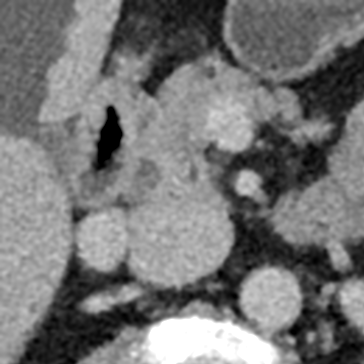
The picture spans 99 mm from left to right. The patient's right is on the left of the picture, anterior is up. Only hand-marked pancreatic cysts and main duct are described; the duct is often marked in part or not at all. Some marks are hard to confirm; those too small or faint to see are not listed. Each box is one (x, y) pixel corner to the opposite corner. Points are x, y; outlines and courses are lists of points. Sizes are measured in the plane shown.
Portal venous phase CT of the upper abdomen, axial slice, averaged over 3 mm, soft-tissue window.
Findings: This slice shows a cystic lesion in the pancreas, about 4 mm. The main duct is cut in two separate segments on this slice, about 3 mm in diameter. Cyst at (209, 72). First duct segment at (184, 136). Position of the second duct segment: (193, 171).
IMPRESSION: Pancreatic cystic lesion. Main duct up to about 3 mm wide where seen.